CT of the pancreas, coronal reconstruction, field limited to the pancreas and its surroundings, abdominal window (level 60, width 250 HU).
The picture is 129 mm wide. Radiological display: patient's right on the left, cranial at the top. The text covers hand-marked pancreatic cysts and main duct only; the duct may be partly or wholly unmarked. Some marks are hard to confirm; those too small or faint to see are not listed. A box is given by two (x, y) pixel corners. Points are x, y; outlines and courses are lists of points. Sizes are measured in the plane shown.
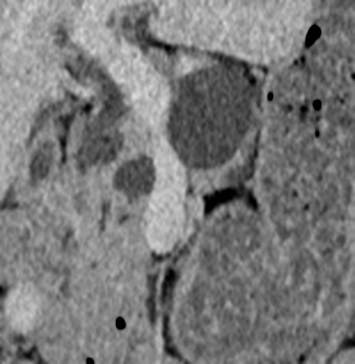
Four cystic areas are seen in the pancreas on this plane. From left to right on the picture: The first measures about 30 x 16 mm. The second is about 18 x 14 mm. The third measures about 42 by 32 mm. The fourth measures about 7 x 6 mm. The first, second and third belong to a single lesion that the plane cuts more than once. The attenuation of the first is about 15 HU. The second measures about 10 HU, against about 80 HU in the tissue around it. The third measures about 10 HU, against about 65 HU in the tissue around it. First area: (80, 83)-(126, 165). Second area at (114, 154)-(154, 201). Third area: (165, 60)-(258, 169). Position of the fourth area: (229, 166)-(247, 180).